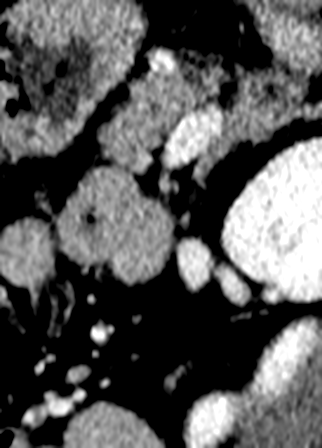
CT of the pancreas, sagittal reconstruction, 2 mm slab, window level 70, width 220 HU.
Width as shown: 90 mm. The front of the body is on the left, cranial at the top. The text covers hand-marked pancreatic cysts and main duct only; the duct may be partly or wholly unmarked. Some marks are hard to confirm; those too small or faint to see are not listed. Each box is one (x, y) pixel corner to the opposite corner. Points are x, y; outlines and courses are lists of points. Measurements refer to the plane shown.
- Cysts: No pancreatic cyst is seen on this plane.
- Main duct: The main duct crosses this plane, about 3 mm in diameter.
- Position: Main duct: (154, 108).
- Impression: Main duct up to about 3 mm wide where seen.